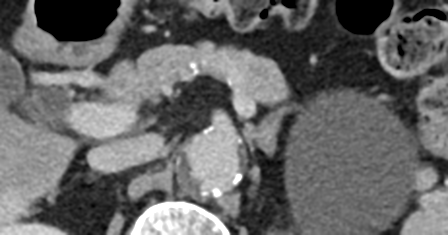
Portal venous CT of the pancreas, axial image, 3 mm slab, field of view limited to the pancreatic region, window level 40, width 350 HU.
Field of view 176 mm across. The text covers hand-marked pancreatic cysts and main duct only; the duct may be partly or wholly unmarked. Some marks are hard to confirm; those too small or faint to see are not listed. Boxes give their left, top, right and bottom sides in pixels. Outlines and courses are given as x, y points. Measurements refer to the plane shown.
The main duct crosses this plane, about 2 mm in diameter. Main duct: (158, 63).